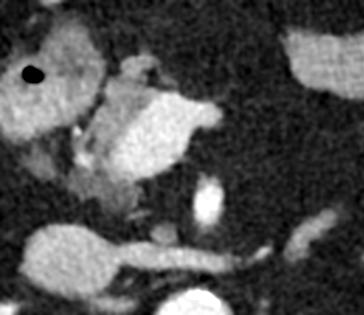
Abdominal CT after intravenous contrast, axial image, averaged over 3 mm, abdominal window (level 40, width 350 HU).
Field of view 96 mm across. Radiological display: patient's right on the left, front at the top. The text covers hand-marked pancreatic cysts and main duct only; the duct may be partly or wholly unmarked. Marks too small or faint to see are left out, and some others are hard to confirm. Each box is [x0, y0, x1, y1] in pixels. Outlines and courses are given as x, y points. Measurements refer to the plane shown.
Description: The main pancreatic duct is cut across, about 2 mm wide. Main duct: (137, 104).
Conclusion: Main pancreatic duct up to about 2 mm in this view.